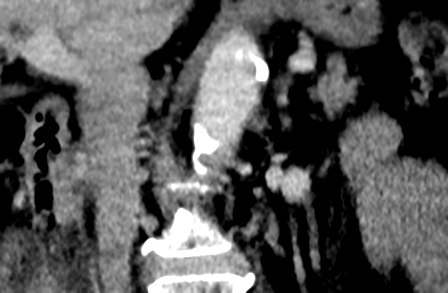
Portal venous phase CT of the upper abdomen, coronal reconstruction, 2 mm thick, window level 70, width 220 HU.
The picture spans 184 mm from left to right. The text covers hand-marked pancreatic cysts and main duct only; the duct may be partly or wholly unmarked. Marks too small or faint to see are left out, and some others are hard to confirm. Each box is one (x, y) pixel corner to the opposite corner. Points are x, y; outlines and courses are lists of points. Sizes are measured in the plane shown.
This plane does not pass through a cyst. The main duct crosses this plane, about 5 mm wide. Main duct: (75, 188).